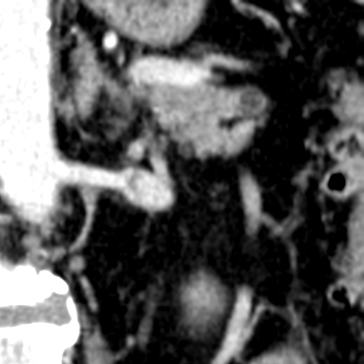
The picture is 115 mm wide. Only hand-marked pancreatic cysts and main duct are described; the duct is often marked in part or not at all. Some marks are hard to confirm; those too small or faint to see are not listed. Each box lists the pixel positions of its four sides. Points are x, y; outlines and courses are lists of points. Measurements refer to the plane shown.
Abdominal CT after intravenous contrast, coronal reconstruction, 3 mm thick, abdominal window (level 50, width 300 HU).
This plane shows a cystic lesion in the pancreas, about 9 by 7 mm. It measures about 10 HU. The edge of the cyst runs through (246, 85) (254, 87) (262, 96) (260, 104) (255, 109) (248, 112) (244, 111) (240, 99) (241, 91).